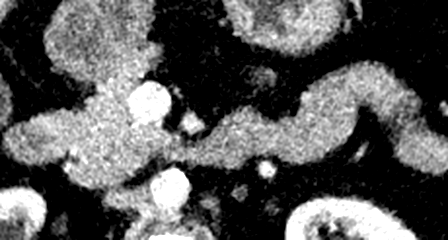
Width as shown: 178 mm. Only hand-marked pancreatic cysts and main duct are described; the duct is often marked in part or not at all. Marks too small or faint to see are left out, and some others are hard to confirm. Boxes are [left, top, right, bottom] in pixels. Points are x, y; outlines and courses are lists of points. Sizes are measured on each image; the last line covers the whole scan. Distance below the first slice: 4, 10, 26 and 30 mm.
Contrast-enhanced CT of the pancreas, series of 5 axial images, cranial to caudal, soft-tissue window.
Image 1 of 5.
This slice does not pass through a cyst. The main pancreatic duct is cut across, about 3 mm wide. Position of the main duct: (107, 157).
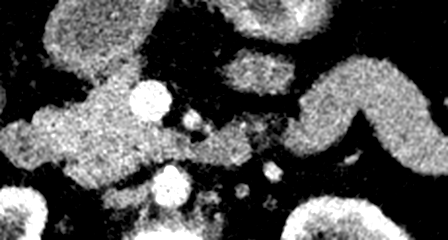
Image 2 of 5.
This slice does not pass through a cyst. The main pancreatic duct is cut across, about 3 mm in diameter. Main duct: (99, 159).
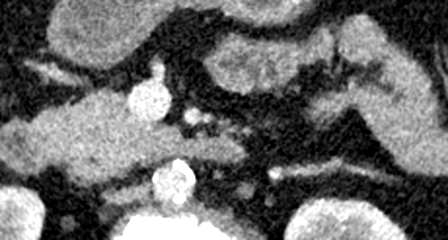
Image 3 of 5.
No pancreatic cyst is seen on this slice. The main pancreatic duct is cut across, about 2 mm in diameter. Position of the main duct: (92, 160).
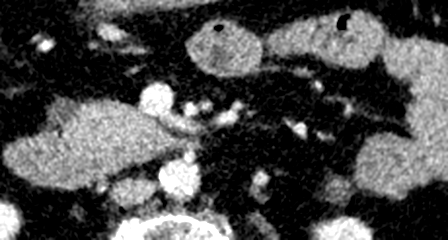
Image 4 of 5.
There is a pancreatic cystic lesion, measuring about 8 mm on this slice. Cyst at [57, 104, 75, 122].
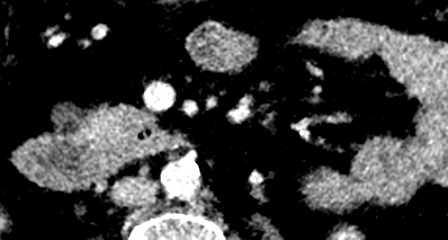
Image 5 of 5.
There is a pancreatic cystic lesion, measuring about 13 by 10 mm on this slice. It measures about 30 HU. Cyst at [53, 102, 82, 131].
IMPRESSION: Pancreatic cystic lesion, up to 14 mm.